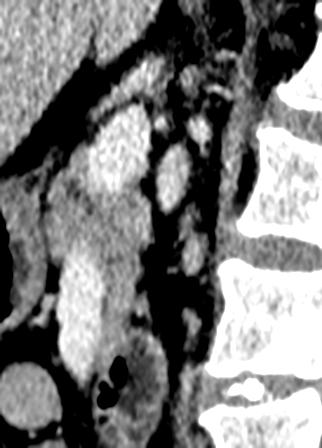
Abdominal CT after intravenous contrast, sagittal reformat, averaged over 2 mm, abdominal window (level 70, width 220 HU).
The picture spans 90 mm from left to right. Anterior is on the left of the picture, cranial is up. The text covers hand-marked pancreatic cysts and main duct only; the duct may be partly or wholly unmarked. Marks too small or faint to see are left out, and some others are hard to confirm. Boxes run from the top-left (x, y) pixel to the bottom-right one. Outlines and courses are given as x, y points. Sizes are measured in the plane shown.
Description: The main duct crosses this plane, about 4 mm wide. Position of the main duct: (71, 186).
Impression: Main duct up to about 4 mm wide where seen.